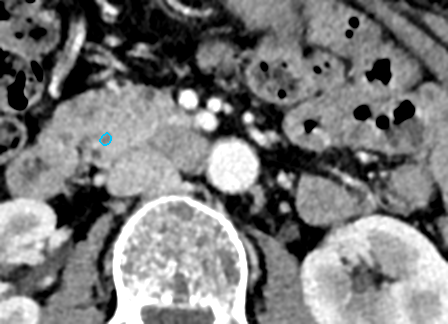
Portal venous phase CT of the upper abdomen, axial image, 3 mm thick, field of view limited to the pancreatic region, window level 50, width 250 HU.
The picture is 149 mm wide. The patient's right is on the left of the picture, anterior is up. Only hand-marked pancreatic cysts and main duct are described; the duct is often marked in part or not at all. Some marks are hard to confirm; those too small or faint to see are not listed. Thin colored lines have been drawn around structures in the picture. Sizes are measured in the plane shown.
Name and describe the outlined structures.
The structure outlined in blue is the main pancreatic duct. No pancreatic cyst is seen on this slice. The main pancreatic duct is cut across, about 3 mm in caliber.